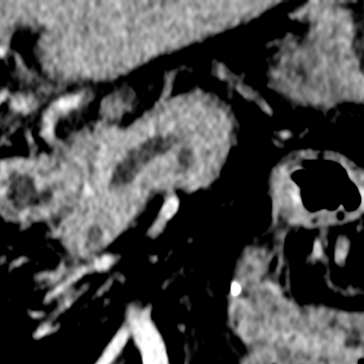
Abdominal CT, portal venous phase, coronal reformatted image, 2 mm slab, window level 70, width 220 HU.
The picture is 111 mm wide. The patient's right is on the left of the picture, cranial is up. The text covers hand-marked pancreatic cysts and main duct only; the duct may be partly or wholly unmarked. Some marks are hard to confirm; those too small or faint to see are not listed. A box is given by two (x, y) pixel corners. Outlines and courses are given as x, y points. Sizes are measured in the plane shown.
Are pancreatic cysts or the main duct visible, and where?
Pancreatic cyst, about 7 x 4 mm in this plane. The main duct can be followed for about 15 mm on this plane, about 5 mm wide. Cyst at (177, 146)-(190, 168). The main duct runs through (141, 161) (172, 139).